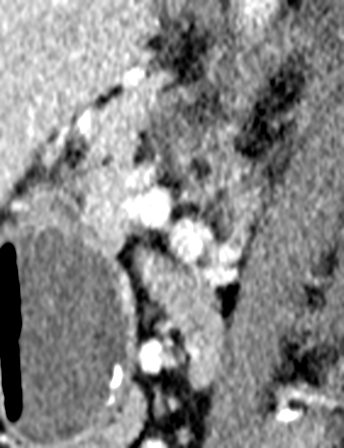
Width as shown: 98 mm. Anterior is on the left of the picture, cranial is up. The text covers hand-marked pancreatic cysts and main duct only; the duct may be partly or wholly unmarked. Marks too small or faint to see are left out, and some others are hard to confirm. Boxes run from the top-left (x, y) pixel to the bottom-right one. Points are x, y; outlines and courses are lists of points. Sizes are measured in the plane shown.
Contrast-enhanced CT of the pancreas, sagittal reformatted image, 2 mm slab, field of view limited to the pancreatic region, soft-tissue window.
No pancreatic cyst is seen on this plane. The main pancreatic duct is cut across, about 2 mm in caliber. Main duct: (107, 160).